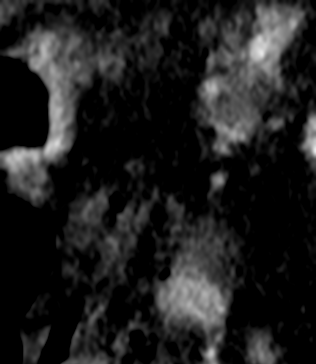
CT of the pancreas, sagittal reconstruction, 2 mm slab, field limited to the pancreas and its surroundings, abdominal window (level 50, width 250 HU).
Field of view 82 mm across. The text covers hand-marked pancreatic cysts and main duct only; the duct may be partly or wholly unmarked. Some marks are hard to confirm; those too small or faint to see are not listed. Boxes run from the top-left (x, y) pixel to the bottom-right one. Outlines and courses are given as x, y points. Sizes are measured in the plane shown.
Findings: Pancreatic cyst, about 18 by 15 mm in this plane. It measures about 5 HU. Cyst: (211, 61) to (268, 128).
Summary: 18 mm cyst in the pancreas.